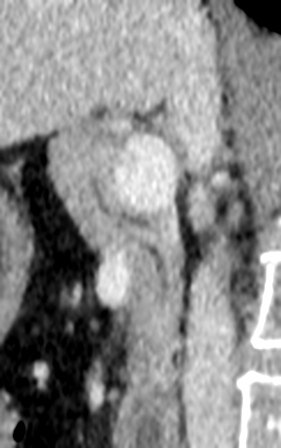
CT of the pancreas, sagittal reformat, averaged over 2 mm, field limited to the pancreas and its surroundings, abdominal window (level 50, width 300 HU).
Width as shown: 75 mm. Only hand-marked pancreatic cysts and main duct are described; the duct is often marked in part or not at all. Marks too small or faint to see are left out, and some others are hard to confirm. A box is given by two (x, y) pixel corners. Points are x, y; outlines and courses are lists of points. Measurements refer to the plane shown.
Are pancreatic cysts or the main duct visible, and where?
Pancreatic cystic lesion, about 8 by 3 mm in this plane. The main pancreatic duct runs in this plane for about 14 mm, about 3 mm wide. Outline of the cyst: (122, 214) (143, 216) (146, 218) (146, 222) (143, 224) (129, 223) (119, 227) (117, 226) (117, 221). Course of the main duct: (149, 248) (164, 286).